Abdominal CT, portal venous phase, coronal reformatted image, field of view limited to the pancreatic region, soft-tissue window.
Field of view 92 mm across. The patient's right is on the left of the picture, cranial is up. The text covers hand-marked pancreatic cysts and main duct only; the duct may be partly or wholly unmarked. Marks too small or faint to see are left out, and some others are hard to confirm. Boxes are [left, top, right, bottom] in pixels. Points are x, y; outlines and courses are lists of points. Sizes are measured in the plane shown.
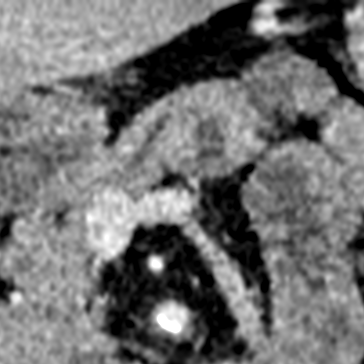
There is a pancreatic cyst, measuring about 12 x 8 mm on this plane. It measures about 20 HU, against about 80 HU in the tissue around it. The main duct is cut in three separate segments on this plane, 2 to 5 mm in diameter. Cyst at [192, 118, 223, 162]. First duct segment: (58, 214). Second duct segment: (83, 359). Course of the third duct segment: 140,167 146,146 164,118.